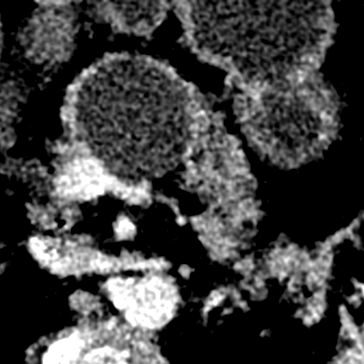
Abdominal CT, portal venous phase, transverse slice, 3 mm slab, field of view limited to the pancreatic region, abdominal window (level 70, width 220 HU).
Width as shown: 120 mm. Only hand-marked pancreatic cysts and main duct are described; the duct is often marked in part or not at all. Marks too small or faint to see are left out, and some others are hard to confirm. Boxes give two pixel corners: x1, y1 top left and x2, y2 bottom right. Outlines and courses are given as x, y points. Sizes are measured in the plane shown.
Findings: Pancreatic cystic lesion, about 42 x 37 mm in this plane. Its attenuation is about 10 HU. The edge of the cyst runs through 128,58 143,60 149,65 157,67 170,78 177,81 184,88 184,105 189,128 187,141 178,161 166,172 158,174 152,179 144,179 135,183 111,174 87,146 80,131 76,108 80,89 103,63 108,60.
IMPRESSION: Cystic lesion in the pancreas.